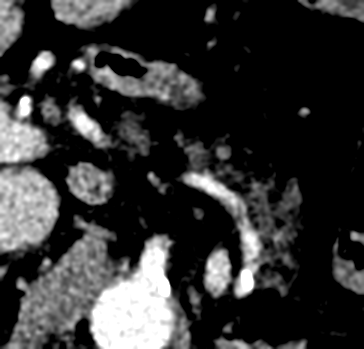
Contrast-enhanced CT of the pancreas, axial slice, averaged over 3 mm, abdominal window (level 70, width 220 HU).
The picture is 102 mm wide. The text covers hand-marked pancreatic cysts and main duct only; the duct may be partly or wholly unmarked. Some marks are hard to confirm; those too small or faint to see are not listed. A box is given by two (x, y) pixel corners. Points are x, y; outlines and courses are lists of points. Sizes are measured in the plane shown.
There is a pancreatic cyst, measuring about 14 x 10 mm on this slice. Its attenuation is about 15 HU. Cyst: (114, 108)-(153, 156).